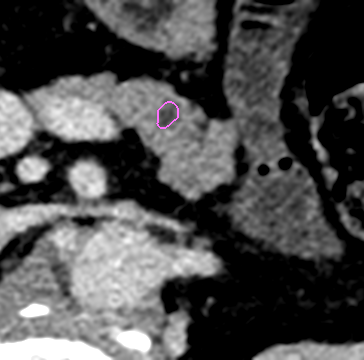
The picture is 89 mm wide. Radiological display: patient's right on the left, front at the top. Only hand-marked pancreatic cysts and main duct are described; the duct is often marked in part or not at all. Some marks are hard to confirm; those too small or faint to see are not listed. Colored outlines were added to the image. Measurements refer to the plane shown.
Portal venous phase CT of the upper abdomen, axial slice, window level 60, width 250 HU.
FINDINGS: The pink outline marks a pancreatic cyst. A cystic lesion is seen in the pancreas; it measures about 6 x 4 mm here.
IMPRESSION: Pancreatic cystic lesion.